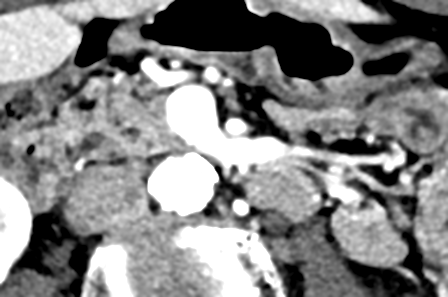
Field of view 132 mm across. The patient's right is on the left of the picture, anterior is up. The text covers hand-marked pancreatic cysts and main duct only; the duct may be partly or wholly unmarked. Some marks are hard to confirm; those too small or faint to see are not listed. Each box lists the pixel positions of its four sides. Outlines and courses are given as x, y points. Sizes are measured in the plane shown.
CT of the pancreas, axial image, 3 mm thick, field limited to the pancreas and its surroundings, soft-tissue window.
Findings: No pancreatic cyst is seen on this slice. The main duct crosses this plane, about 4 mm in caliber. Main duct at (131, 131).
Summary: Main duct up to about 4 mm wide where seen.